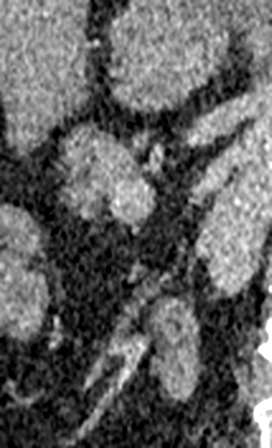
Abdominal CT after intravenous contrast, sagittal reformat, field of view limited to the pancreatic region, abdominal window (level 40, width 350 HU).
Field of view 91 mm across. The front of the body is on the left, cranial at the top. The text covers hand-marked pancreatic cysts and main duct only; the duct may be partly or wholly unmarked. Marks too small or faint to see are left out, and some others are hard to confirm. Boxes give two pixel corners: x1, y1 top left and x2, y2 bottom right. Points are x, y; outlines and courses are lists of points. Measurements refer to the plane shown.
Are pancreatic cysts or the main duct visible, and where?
Pancreatic cystic lesion, about 5 mm in this plane. Position of the cyst: x1=80 y1=166 x2=90 y2=180.